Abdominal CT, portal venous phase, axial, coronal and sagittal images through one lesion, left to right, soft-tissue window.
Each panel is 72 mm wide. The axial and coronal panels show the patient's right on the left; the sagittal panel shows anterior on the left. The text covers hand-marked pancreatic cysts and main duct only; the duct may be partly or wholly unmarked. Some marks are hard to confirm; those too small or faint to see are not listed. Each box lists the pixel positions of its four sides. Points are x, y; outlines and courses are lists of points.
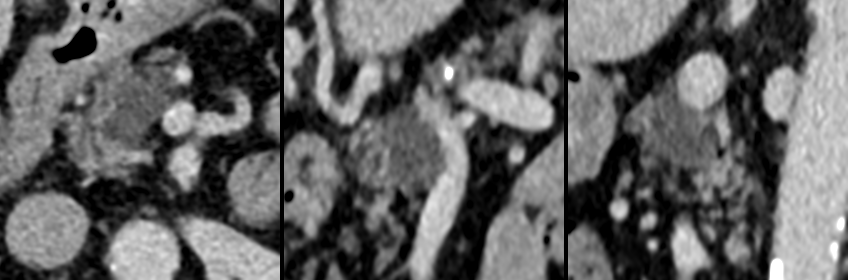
Pancreatic cyst, seen in three planes. Here it spans about 18 mm from side to side, 23 mm from front to back and 20 mm from top to bottom. Its attenuation is about 5 HU. Cyst on the axial panel at left=101, top=66, right=171, bottom=149. Position of the cyst on the coronal panel: left=385, top=107, right=445, bottom=180. Cyst on the sagittal panel: left=632, top=88, right=719, bottom=163.